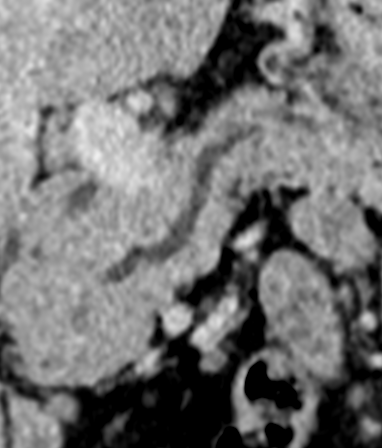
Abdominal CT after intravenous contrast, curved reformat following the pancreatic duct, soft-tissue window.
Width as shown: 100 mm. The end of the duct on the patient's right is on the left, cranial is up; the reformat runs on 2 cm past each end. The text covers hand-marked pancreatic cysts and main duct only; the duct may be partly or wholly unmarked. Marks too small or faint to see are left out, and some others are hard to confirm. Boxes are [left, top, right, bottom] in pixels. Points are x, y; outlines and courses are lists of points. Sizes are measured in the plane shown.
FINDINGS: There is a pancreatic cystic lesion, measuring about 8 x 4 mm on this reformat. The main pancreatic duct can be followed for about 60 mm in one stretch, and two shorter segments are also cut; it is 2 to 5 mm in caliber. Cyst: [4, 236, 20, 263]. Course of the first duct segment: 76,316 88,290. The second duct segment runs through 103,280 138,254 176,236 199,193 212,152 256,133. The third duct segment runs through 279,114 308,125.
Impression: Cystic lesion in the pancreas. Main duct up to about 5 mm wide where seen.